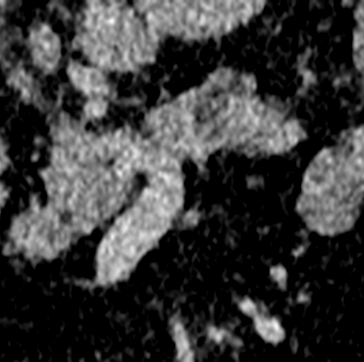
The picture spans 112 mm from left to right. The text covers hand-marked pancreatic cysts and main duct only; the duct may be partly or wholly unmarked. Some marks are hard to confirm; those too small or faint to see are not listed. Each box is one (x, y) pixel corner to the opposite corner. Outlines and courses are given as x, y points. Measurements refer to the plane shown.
Abdominal CT after intravenous contrast, coronal reformatted image, soft-tissue window.
There is a pancreatic cystic lesion, measuring about 18 x 8 mm on this plane. Its attenuation is about 10 HU; the surrounding tissue measures about 50 HU. The edge of the cyst runs through 215,86 223,89 229,87 232,88 232,90 225,90 225,96 227,99 226,108 220,111 213,123 209,123 200,131 195,132 192,109 195,103.